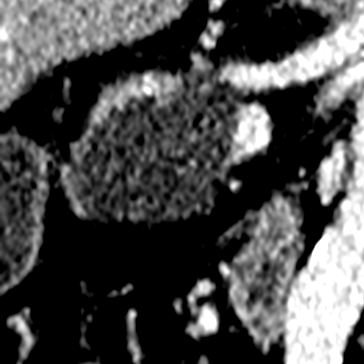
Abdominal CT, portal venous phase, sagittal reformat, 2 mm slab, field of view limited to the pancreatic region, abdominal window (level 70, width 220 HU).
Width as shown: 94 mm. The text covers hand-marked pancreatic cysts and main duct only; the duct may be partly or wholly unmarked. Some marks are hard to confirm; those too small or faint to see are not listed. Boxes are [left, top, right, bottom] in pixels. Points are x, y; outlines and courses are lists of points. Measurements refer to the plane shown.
On this image: Pancreatic cystic lesion, about 48 x 33 mm in this plane. It measures about 10 HU. Cyst: [69, 90, 233, 223].
Conclusion: 48 mm cystic lesion in the pancreas.